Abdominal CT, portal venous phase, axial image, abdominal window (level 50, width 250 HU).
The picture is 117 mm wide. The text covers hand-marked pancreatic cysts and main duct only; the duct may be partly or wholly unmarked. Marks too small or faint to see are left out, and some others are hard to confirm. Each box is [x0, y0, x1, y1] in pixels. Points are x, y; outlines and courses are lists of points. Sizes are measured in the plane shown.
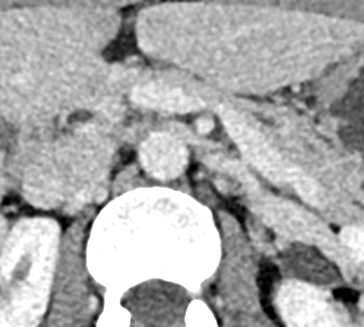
There is a pancreatic cystic lesion, measuring about 10 by 7 mm on this slice. The main duct is cut in three separate segments on this slice, about 3 mm in diameter. Outline of the cyst: 125,95 129,104 143,115 141,120 136,121 129,126 125,126 122,122 127,112 127,107 123,102 123,97. First duct segment at (265, 120). Second duct segment at (310, 147). Position of the third duct segment: (358, 204).